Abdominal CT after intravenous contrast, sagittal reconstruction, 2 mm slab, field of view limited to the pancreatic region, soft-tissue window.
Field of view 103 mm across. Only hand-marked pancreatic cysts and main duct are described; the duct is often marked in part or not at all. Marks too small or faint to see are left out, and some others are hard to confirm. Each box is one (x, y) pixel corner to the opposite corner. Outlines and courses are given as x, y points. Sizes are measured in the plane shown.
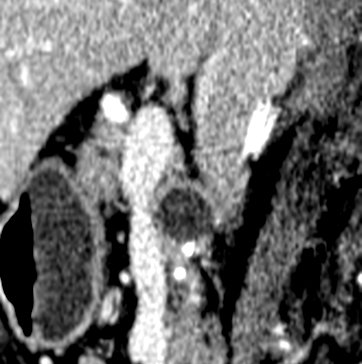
Description: There is a pancreatic cystic lesion, measuring about 1.8 x 1.5 cm on this plane. Its attenuation is about 15 HU. The main pancreatic duct is cut across, about 3 mm wide. Outline of the cyst: 188,186 193,187 211,207 213,226 211,233 206,237 177,239 163,228 156,214 167,192. Main duct at (101, 151).
Summary: Pancreatic cystic lesion. Main duct up to about 3 mm wide where seen.